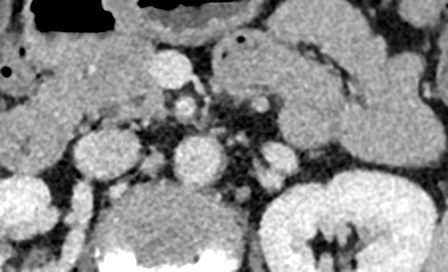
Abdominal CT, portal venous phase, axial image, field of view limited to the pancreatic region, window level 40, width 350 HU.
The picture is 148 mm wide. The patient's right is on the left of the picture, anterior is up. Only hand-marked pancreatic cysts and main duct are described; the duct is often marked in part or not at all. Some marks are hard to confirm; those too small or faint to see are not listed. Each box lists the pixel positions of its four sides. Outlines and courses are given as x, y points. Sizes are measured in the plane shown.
Description: No pancreatic cyst is seen on this slice. The main duct crosses this plane, about 4 mm in diameter. Main duct: (137, 100).
Conclusion: Main pancreatic duct up to about 4 mm in this view.